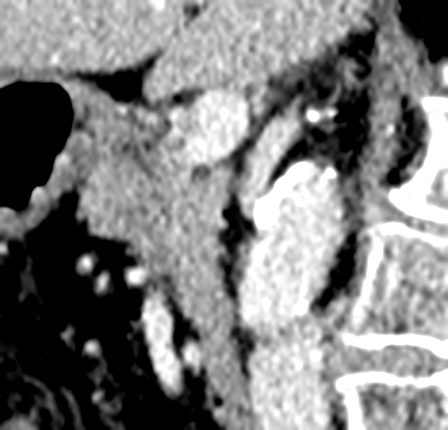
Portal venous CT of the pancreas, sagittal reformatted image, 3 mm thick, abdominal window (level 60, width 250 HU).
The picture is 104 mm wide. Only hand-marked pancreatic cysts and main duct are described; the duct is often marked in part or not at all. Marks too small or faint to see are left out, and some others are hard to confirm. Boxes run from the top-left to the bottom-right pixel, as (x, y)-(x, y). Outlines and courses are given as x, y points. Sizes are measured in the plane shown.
{"cysts": "Pancreatic cystic lesion, about 4 mm in this plane.", "main duct": "The main duct crosses this plane, about 2 mm in caliber.", "position": "Cyst: (134, 152). Position of the main duct: (156, 196).", "impression": "Pancreatic cystic lesion. Main pancreatic duct up to about 2 mm in this view."}